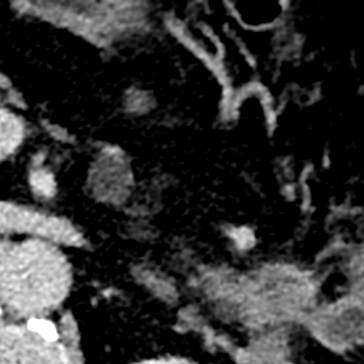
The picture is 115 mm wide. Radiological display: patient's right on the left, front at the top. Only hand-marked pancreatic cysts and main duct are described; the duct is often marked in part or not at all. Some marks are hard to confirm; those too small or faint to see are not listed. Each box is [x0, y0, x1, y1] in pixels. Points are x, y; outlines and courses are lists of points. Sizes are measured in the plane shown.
Portal venous CT of the pancreas, transverse slice, 3 mm slab, soft-tissue window.
{"cysts": "There is a pancreatic cystic lesion, measuring about 16 x 14 mm on this slice.", "measurements": "Its attenuation is about 5 HU.", "position": "Position of the cyst: [86, 157, 131, 203].", "impression": "Pancreatic cystic lesion."}